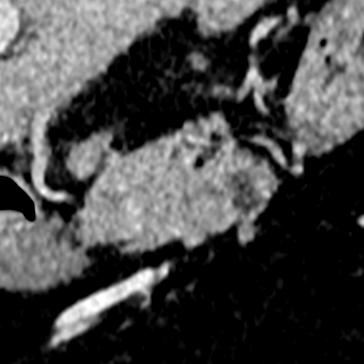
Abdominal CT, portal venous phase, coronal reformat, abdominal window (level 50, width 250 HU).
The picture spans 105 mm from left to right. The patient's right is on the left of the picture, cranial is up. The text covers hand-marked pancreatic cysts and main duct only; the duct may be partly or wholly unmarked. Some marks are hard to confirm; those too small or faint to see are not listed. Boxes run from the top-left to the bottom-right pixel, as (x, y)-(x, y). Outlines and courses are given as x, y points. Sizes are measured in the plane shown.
{"cysts": "A cyst is seen in the pancreas; it measures about 13 x 8 mm here.", "measurements": "Its attenuation is about 5 HU.", "position": "Outline of the cyst: (240, 171) (244, 171) (254, 178) (255, 190) (259, 196) (255, 209) (248, 213) (244, 213) (237, 208) (232, 200) (234, 190) (230, 179) (233, 174).", "impression": "Cyst in the pancreas."}